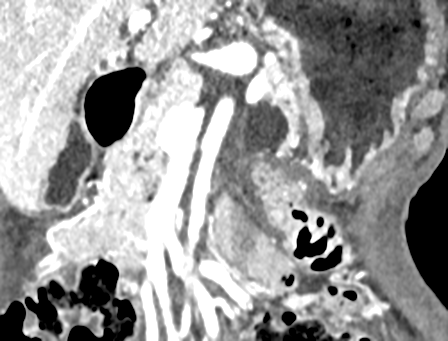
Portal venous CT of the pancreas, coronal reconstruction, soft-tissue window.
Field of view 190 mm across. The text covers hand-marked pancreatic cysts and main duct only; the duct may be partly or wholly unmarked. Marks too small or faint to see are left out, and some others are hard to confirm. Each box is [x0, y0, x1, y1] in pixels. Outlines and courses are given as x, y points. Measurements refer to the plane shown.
Pancreatic cyst, about 25 by 20 mm in this plane. It measures about 20 HU, against about 120 HU in the tissue around it. The distance from it to the main pancreatic duct is about 3 mm. The main pancreatic duct meets this plane in two places, about 3 mm wide. Cyst at [239, 97, 288, 152]. First duct segment at (136, 155). Second duct segment: (286, 102).